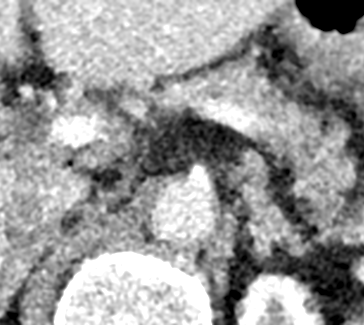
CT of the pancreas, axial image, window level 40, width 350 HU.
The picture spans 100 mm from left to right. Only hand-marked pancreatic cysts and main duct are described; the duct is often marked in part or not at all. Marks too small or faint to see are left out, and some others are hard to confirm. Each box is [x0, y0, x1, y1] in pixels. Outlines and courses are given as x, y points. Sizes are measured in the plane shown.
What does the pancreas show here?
A cyst is seen in the pancreas; it measures about 5 mm here. Cyst: [203, 87, 219, 97].